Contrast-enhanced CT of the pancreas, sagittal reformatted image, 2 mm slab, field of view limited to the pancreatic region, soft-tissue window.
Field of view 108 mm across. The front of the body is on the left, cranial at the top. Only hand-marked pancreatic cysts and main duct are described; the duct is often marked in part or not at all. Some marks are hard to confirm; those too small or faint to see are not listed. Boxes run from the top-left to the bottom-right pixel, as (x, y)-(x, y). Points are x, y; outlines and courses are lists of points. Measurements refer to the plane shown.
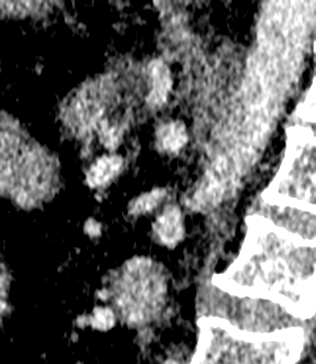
On this image: One pancreatic cystic lesion appears as two separate parts on this plane. They are listed from left to right, the upper first where one lies above another. The first is about 1.6 x 1.0 cm. The second is about 3 mm. First part at (105, 51)-(145, 81). Second part at (119, 112).
Summary: Cystic lesion in the pancreas.